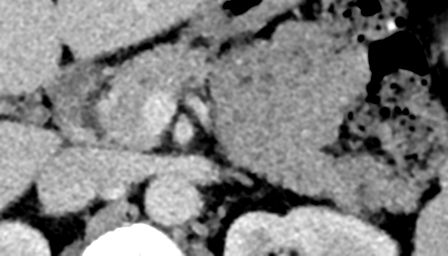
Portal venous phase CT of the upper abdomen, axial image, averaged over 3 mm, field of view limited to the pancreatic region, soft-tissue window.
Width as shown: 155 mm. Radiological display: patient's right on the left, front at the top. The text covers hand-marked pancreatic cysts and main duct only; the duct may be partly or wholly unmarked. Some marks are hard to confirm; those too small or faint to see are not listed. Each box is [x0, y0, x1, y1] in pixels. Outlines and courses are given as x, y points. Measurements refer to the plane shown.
{"cysts": "There is a pancreatic cystic lesion, measuring about 5 mm on this slice.", "main duct": "The main duct crosses this plane, about 2 mm in diameter.", "position": "Position of the cyst: [233, 36, 246, 48]. Position of the main duct: (143, 81).", "impression": "Cystic lesion in the pancreas. Main pancreatic duct up to about 2 mm in this view."}